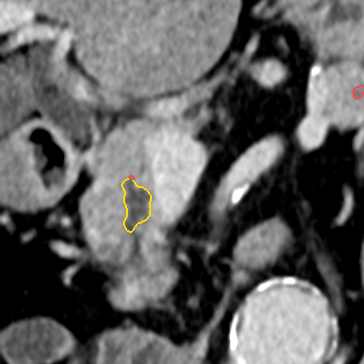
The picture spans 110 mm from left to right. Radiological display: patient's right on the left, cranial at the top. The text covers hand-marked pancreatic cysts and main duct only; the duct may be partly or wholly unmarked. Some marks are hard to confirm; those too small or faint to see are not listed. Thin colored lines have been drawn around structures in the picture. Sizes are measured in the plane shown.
Portal venous CT of the pancreas, coronal reformatted image, 2 mm thick, abdominal window (level 50, width 250 HU).
The yellow outline marks a pancreatic cyst. The structure outlined in red is the main pancreatic duct. Pancreatic cyst, about 15 x 8 mm in this plane. It measures about 15 HU. The main duct crosses this plane, about 2 mm in caliber.